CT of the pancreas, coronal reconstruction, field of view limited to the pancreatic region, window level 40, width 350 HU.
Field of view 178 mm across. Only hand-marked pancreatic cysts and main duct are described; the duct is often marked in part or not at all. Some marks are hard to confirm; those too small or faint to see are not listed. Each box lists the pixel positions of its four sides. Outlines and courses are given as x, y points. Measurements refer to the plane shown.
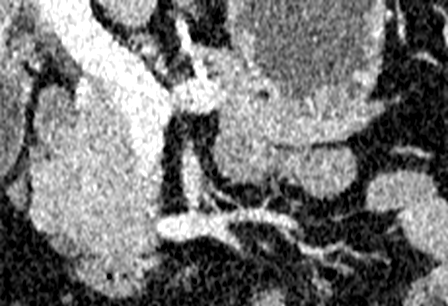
A cystic lesion is seen in the pancreas; it measures about 11 by 7 mm here. Cyst at left=56, top=236, right=82, bottom=253.